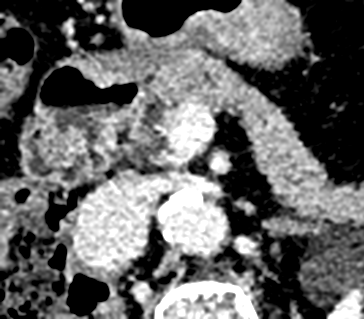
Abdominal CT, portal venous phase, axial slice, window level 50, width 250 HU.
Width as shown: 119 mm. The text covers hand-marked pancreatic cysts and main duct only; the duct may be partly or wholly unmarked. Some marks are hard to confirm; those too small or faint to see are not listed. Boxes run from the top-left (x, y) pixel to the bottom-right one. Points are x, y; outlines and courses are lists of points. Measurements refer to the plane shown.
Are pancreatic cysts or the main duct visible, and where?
This slice shows a cystic lesion in the pancreas, about 10 by 5 mm. The main duct is cut in three separate segments on this slice, about 3 mm wide. Cyst at (143, 98) to (162, 126). Position of the first duct segment: (174, 104). Second duct segment at (264, 122). Third duct segment: (295, 182).